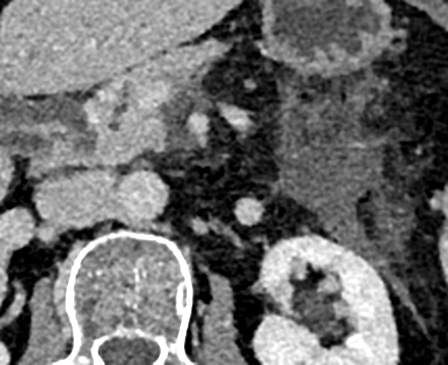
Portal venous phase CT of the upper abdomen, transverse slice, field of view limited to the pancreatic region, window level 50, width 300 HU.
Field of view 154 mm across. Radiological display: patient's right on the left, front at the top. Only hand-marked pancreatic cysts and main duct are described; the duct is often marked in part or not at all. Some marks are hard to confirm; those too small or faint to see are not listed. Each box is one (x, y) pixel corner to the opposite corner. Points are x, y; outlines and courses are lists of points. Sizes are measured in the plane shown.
Description: No pancreatic cyst is seen on this slice. The main duct is cut in three separate segments on this slice, about 4 mm in diameter. First duct segment at (113, 125). Second duct segment: (126, 85). Position of the third duct segment: (121, 108).
IMPRESSION: Main pancreatic duct up to about 4 mm in this view.